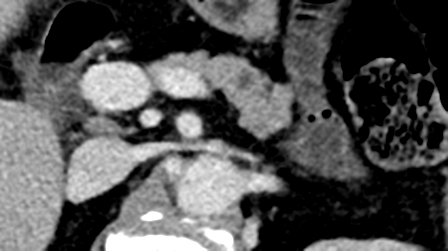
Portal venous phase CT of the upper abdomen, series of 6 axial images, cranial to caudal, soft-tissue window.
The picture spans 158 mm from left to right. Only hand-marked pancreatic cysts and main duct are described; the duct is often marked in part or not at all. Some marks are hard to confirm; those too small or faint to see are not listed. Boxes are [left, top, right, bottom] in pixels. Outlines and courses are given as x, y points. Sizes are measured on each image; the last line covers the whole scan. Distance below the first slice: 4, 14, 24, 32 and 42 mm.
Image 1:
This slice shows a cyst in the pancreas, about 7 x 5 mm. Cyst at [238, 72, 250, 88].
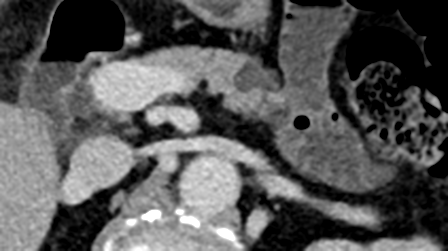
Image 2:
Pancreatic cyst, about 12 by 10 mm in this plane. Its attenuation is about 10 HU. Position of the cyst: [233, 62, 261, 92].
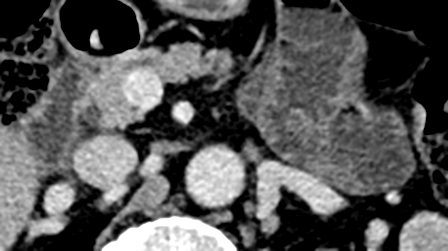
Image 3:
This slice does not pass through a cyst. The main duct can be followed for about 11 mm on this slice, about 3 mm in caliber. Course of the main duct: 128,66 149,61.
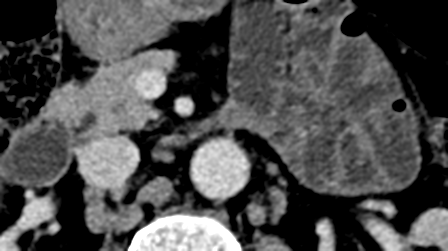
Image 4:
No pancreatic cyst is seen on this slice. The main duct crosses this plane, about 3 mm in caliber. Main duct: (115, 109).
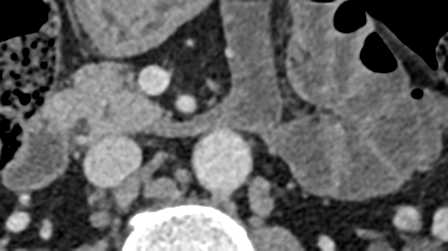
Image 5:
No pancreatic cyst is seen on this slice. The main pancreatic duct is cut across, about 3 mm in caliber. Main duct: (107, 113).
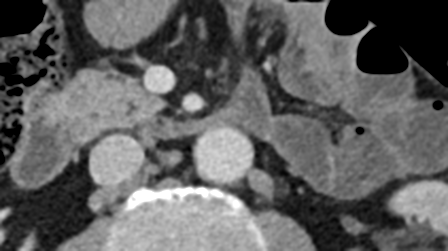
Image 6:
This slice does not pass through a cyst. The main pancreatic duct is cut across, about 3 mm wide. Position of the main duct: (94, 115).
Conclusion: One cyst in the pancreas, 15 mm. The main duct measures up to about 3 mm.